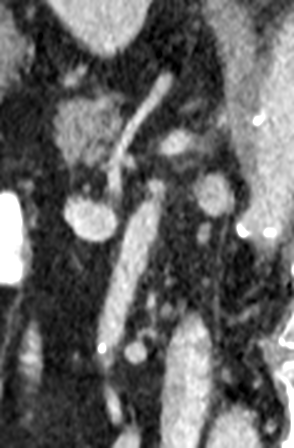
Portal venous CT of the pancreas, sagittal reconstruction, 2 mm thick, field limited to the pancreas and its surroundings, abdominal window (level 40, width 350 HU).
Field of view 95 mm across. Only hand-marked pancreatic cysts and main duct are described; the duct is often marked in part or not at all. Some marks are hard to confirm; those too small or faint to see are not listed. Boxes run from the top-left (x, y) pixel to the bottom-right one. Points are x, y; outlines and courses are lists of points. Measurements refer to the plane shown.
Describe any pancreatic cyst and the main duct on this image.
No pancreatic cyst is seen on this plane. The main pancreatic duct is cut across, about 2 mm in diameter. Main duct: (79, 131).